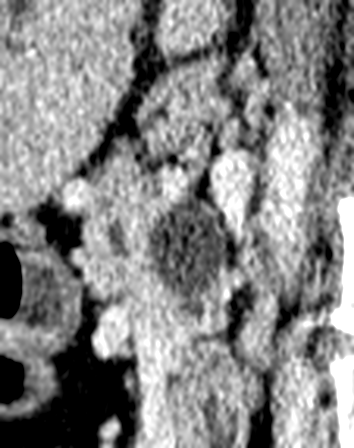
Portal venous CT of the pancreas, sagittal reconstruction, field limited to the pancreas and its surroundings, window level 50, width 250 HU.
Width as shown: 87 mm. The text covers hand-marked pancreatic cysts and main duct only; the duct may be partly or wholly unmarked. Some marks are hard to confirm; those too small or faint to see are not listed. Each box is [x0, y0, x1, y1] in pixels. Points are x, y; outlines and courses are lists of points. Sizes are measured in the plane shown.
This plane shows a cystic lesion in the pancreas, about 28 x 18 mm. Its attenuation is about 5 HU; the surrounding tissue measures about 100 HU. The distance from it to the main pancreatic duct is about 6 mm. The main duct crosses this plane, about 4 mm wide. The edge of the cyst runs through 188,199 196,201 203,214 216,225 223,249 217,282 190,299 198,307 196,312 183,308 185,299 163,284 157,275 148,251 148,234 159,218 173,206. Main duct at (115, 234).